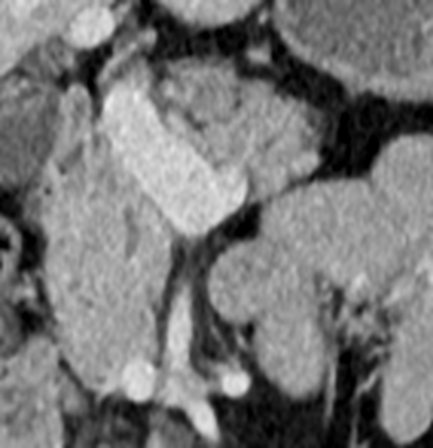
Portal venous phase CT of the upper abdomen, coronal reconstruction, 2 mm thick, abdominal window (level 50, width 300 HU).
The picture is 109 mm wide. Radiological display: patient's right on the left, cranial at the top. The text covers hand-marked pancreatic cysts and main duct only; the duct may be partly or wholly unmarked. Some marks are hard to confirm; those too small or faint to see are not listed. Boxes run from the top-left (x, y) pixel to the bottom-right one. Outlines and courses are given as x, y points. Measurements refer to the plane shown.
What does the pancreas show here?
A 13 mm stretch of the main pancreatic duct lies in the plane, about 3 mm in diameter. The main duct runs through 128,216 129,251.